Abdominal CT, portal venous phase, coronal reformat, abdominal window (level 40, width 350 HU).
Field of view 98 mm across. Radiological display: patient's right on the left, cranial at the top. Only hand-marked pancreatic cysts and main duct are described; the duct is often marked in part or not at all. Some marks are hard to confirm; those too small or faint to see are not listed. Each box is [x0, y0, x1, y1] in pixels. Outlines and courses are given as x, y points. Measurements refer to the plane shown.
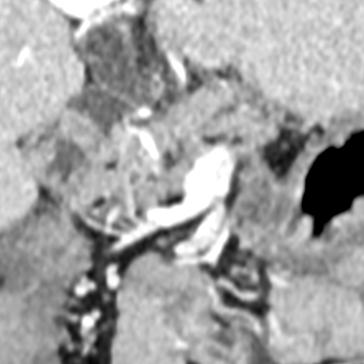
Description: This plane shows a cystic lesion in the pancreas, about 4 mm. The main pancreatic duct runs in this plane for about 8 mm, about 2 mm wide. Cyst: (111, 164). The main duct runs through 219,112 235,106.
IMPRESSION: Pancreatic cystic lesion, up to 4 mm. Main pancreatic duct up to about 2 mm in this view.